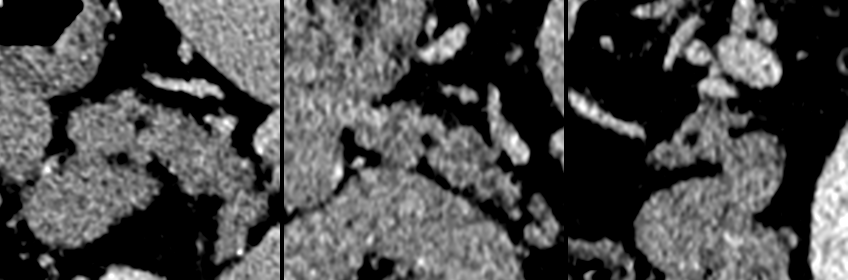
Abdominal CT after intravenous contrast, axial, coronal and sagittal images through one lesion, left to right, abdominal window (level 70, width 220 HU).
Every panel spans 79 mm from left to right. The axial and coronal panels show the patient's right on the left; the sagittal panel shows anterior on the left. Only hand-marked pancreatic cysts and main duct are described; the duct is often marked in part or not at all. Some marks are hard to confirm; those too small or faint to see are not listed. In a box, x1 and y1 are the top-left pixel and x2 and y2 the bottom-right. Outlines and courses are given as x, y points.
The three planes cross in a pancreatic cystic lesion. Dimensions on these planes: 5 (transverse) x 5 (AP) x 5 (craniocaudal) mm. Cyst on the axial panel: x1=134 y1=116 x2=150 y2=132. Position of the cyst on the coronal panel: (428, 140). Position of the cyst on the sagittal panel: x1=684 y1=131 x2=698 y2=147.